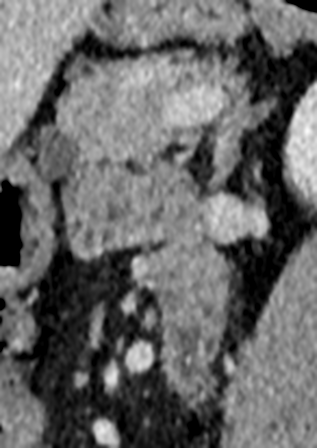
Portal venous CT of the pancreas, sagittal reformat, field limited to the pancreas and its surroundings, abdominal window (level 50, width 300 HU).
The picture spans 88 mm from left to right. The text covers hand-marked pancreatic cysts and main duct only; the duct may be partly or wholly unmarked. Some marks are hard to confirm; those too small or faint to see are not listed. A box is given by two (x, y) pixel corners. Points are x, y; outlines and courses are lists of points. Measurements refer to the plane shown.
FINDINGS: There is a pancreatic cystic lesion, measuring about 12 by 10 mm on this plane. Its attenuation is about 15 HU. Outline of the cyst: (51, 129) (61, 131) (75, 141) (78, 147) (78, 154) (75, 160) (62, 170) (51, 170) (43, 158) (42, 138).
IMPRESSION: Cystic lesion in the pancreas.